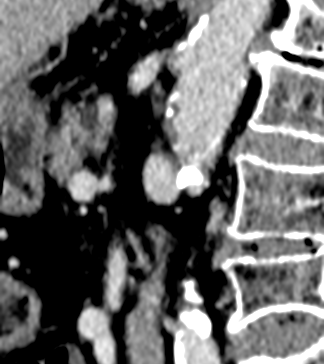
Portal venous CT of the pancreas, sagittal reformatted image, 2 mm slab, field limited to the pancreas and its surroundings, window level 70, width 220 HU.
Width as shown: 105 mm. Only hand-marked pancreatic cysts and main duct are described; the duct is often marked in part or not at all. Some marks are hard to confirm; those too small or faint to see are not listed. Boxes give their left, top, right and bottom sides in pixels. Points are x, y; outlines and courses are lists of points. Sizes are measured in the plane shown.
{"cysts": "A cystic lesion is seen in the pancreas; it measures about 6 by 5 mm here.", "main duct": "The main pancreatic duct is cut across, about 2 mm in diameter.", "position": "Position of the cyst: left=81, top=110, right=96, bottom=126. Main duct: (74, 141).", "impression": "Pancreatic cystic lesion. Main duct up to about 2 mm wide where seen."}